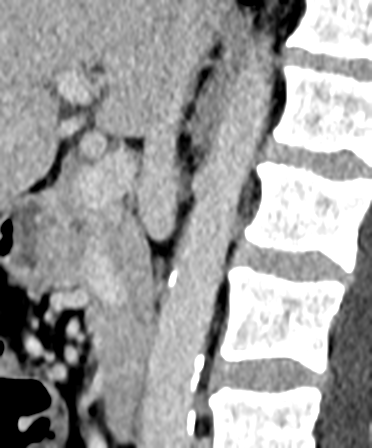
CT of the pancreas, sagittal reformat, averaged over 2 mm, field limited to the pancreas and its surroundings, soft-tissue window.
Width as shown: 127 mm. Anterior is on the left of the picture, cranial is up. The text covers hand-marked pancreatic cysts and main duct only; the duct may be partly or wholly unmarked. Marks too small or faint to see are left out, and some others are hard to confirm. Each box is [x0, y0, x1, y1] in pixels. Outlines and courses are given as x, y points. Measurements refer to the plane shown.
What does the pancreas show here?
This plane does not pass through a cyst. The main duct crosses this plane, about 3 mm in diameter. Position of the main duct: (77, 222).